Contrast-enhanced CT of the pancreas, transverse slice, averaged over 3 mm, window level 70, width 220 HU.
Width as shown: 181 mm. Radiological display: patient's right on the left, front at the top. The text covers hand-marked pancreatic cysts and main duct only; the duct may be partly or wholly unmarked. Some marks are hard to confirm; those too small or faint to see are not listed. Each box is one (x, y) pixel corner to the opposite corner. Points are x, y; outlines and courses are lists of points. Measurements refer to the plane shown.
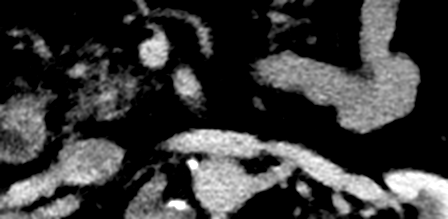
Description: Pancreatic cyst, about 6 x 4 mm in this plane. Position of the cyst: (68, 80) to (81, 89).
Impression: Pancreatic cyst.